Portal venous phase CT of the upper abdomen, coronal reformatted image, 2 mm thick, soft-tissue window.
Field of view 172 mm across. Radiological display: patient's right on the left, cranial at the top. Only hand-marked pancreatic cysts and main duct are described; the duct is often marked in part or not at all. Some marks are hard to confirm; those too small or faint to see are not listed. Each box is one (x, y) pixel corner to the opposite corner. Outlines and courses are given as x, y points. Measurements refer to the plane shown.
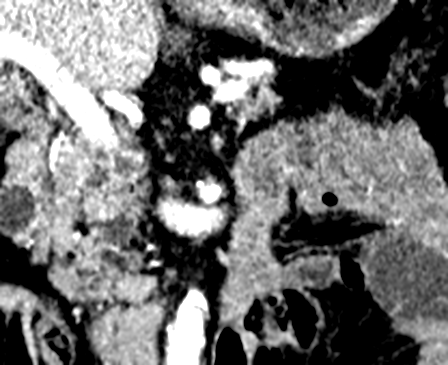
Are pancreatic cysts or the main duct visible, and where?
There are three pancreatic cysts in view. They are listed from left to right, the upper first where one lies above another. The first is about 9 by 6 mm. The second measures about 8 x 6 mm. The third is about 11 by 8 mm. The third measures about 20 HU. Outline of the first cyst: 97,168 100,172 105,172 107,177 98,188 91,187 86,182 87,178 93,174 97,170. Position of the second cyst: (115, 157) to (129, 173). The edge of the third cyst runs through 113,218 122,218 128,220 129,230 123,236 110,236 107,234 103,223 106,219.